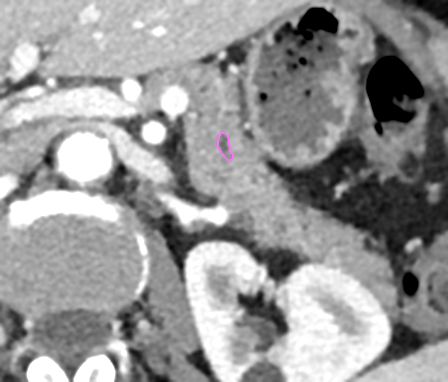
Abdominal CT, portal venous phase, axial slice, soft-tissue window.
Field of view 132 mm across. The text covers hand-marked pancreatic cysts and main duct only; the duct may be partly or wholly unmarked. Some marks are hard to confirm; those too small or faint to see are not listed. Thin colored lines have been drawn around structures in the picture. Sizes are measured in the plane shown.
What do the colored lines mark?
The structure outlined in pink is the main pancreatic duct. The main duct crosses this plane, about 3 mm in diameter.